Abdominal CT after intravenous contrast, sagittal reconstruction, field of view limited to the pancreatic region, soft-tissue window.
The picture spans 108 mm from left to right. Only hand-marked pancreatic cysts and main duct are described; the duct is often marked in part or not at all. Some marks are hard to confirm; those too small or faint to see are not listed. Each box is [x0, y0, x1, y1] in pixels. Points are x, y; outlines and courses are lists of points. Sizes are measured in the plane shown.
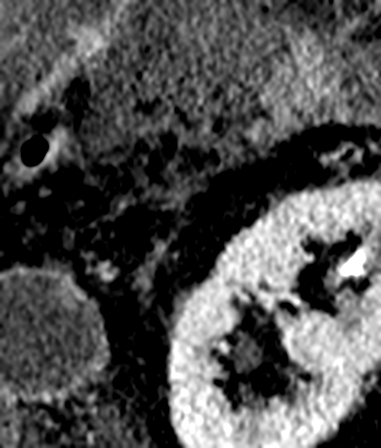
Description: No pancreatic cyst is seen on this plane. The main duct crosses this plane, about 6 mm in diameter. Main duct at (224, 145).
Summary: Main pancreatic duct up to about 6 mm in this view.